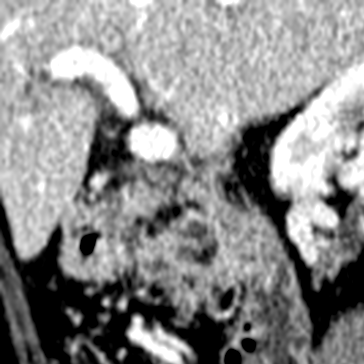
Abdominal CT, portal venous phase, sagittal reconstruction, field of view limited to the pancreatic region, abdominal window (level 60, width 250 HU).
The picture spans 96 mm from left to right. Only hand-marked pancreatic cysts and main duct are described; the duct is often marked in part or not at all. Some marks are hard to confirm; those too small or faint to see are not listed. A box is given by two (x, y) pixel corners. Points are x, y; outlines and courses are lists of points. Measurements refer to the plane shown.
Findings: A cystic lesion is seen in the pancreas; it measures about 5 mm here. Cyst: (196, 229).
IMPRESSION: Pancreatic cystic lesion.